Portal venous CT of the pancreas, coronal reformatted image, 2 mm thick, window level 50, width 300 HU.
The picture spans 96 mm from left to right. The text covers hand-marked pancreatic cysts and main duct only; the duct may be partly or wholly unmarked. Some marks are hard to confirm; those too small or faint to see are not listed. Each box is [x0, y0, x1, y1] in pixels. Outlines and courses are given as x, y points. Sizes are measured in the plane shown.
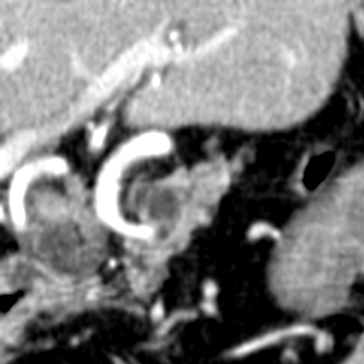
FINDINGS: This plane shows a cyst in the pancreas, about 14 x 11 mm. It measures about 15 HU, against about 75 HU in the tissue around it. Position of the cyst: [136, 183, 180, 226].
IMPRESSION: 14 mm cyst in the pancreas.